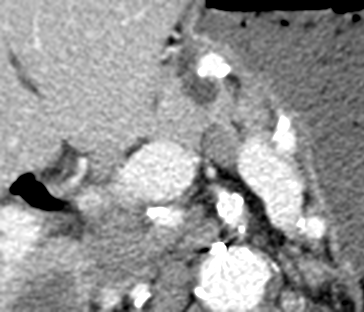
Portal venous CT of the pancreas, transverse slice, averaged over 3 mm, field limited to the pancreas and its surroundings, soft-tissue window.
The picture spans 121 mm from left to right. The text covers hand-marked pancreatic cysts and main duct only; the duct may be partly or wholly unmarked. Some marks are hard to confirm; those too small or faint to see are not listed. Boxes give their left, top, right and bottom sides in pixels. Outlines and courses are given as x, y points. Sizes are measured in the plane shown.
A cystic lesion is seen in the pancreas; it measures about 2.1 x 1.0 cm here. It measures about 20 HU, against about 100 HU in the tissue around it. Outline of the cyst: (183, 49) (186, 49) (193, 54) (194, 63) (192, 71) (197, 76) (213, 83) (217, 89) (215, 97) (205, 106) (199, 105) (183, 92) (184, 81) (190, 75) (189, 72) (183, 75) (179, 75) (177, 73) (177, 55).